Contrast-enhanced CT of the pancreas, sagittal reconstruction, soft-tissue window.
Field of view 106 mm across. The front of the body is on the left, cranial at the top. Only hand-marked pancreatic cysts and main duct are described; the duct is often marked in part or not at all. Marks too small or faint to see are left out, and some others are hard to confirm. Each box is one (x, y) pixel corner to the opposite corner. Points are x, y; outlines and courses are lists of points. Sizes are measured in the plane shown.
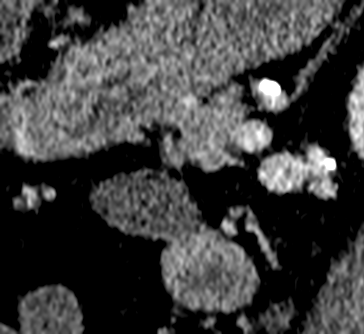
There is a pancreatic cyst, measuring about 4 mm on this plane. The distance from it to the main pancreatic duct is about 3 mm. The main pancreatic duct is cut across, about 2 mm wide. Cyst: (175, 136). Main duct: (196, 131).